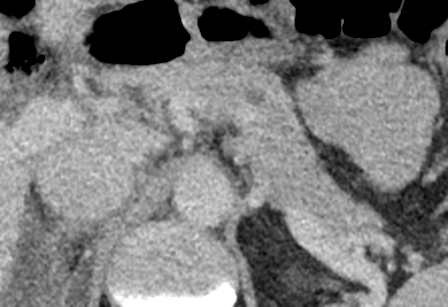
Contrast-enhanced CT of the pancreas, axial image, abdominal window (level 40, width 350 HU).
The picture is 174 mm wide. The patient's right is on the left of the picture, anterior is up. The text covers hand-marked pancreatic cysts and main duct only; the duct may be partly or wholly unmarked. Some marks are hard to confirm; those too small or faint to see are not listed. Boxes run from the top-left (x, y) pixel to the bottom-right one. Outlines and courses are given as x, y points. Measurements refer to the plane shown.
Findings: Pancreatic cyst, about 10 x 7 mm in this plane. Its attenuation is about 35 HU. The main duct crosses this plane, about 2 mm in caliber. Cyst: (244, 85) to (265, 105). Position of the main duct: (316, 214).
IMPRESSION: Cyst in the pancreas. Main duct up to about 2 mm wide where seen.